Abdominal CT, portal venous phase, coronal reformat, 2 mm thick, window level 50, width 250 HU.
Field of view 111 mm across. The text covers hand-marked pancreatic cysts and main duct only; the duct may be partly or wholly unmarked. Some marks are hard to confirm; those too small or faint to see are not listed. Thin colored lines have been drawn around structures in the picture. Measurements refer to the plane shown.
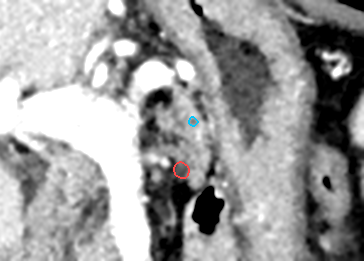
The structure outlined in red is a cystic lesion of the pancreas. The structure outlined in blue is the main pancreatic duct. This plane shows a cyst in the pancreas, about 5 mm. The main duct crosses this plane, about 2 mm in caliber.